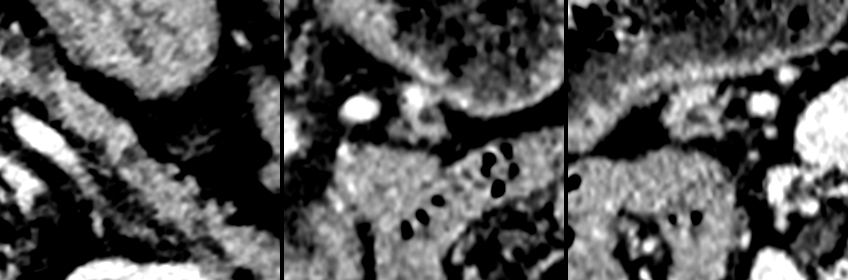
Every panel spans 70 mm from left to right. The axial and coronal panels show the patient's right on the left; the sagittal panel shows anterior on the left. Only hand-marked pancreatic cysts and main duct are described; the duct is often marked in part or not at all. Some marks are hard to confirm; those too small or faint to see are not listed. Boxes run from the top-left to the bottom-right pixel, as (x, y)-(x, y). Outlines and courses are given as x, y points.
Portal venous CT of the pancreas, axial, coronal and sagittal images through one lesion, left to right, abdominal window (level 70, width 220 HU).
On this image: All three panels show a cyst in the pancreas. On these planes it measures about 5 mm transverse, 6 mm anteroposterior and 5 mm craniocaudal. The panels also cut three other cysts. Cyst on the axial panel: (120, 147)-(137, 166). Cyst on the coronal panel at (417, 109)-(434, 127). Position of the cyst on the sagittal panel: (686, 109)-(707, 126).
Impression: 6 mm cyst in the pancreas.